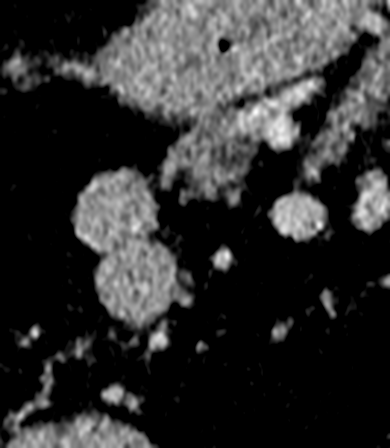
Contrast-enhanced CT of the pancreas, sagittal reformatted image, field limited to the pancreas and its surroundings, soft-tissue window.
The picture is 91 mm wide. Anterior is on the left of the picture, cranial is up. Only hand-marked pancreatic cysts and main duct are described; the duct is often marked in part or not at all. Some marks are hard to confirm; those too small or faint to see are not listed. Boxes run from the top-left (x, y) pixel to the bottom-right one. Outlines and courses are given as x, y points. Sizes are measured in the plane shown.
Findings: There is a pancreatic cystic lesion, measuring about 11 x 7 mm on this plane. Its attenuation is about 5 HU. The edge of the cyst runs through 237,135 246,135 252,142 252,152 248,160 243,165 228,171 213,165 210,160 212,147 227,143.
Summary: Cystic lesion in the pancreas.